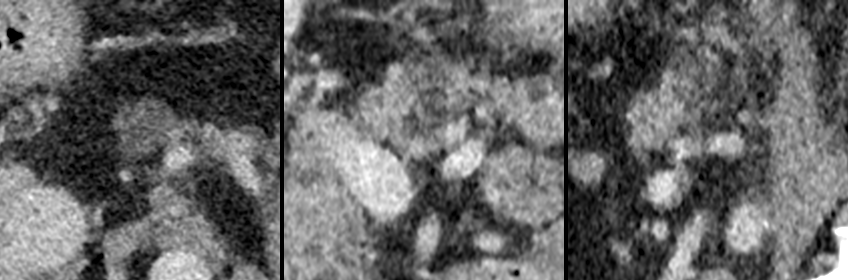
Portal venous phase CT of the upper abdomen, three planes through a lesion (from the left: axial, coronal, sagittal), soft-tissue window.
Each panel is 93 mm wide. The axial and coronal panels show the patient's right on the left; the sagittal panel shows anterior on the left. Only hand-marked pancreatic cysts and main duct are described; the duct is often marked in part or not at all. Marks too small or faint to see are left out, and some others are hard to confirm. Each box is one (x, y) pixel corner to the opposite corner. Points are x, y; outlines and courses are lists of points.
On this image: Pancreatic cystic lesion, seen in three planes. Dimensions on these planes: 19 (transverse) x 19 (AP) x 26 (craniocaudal) mm. Volume: about 3 mL. Three further cystic lesions are also in view. The central lesion measures about 5 HU. Position of the cyst on the axial panel: (118, 99) to (173, 156). Position of the cyst on the coronal panel: (400, 42) to (451, 119). Cyst on the sagittal panel: (667, 42) to (721, 110).
Conclusion: 26 mm cystic lesion in the pancreas.